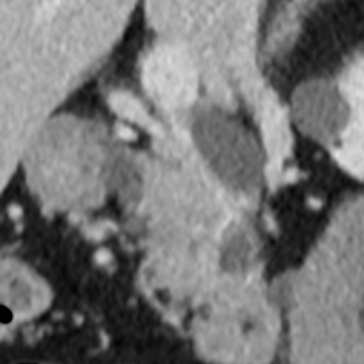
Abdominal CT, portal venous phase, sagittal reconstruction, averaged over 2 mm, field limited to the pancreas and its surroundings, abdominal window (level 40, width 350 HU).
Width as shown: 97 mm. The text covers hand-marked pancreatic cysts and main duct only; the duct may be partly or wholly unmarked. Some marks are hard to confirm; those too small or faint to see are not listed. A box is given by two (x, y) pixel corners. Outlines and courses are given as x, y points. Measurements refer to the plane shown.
A cystic lesion is seen in the pancreas; it measures about 26 by 10 mm here. It measures about 10 HU. The edge of the cyst runs through (104, 142) (122, 143) (132, 158) (134, 165) (141, 170) (142, 192) (136, 212) (145, 219) (145, 222) (138, 234) (133, 234) (126, 229) (125, 224) (129, 215) (129, 209) (120, 196) (109, 188) (100, 177) (100, 166) (104, 158) (102, 143).